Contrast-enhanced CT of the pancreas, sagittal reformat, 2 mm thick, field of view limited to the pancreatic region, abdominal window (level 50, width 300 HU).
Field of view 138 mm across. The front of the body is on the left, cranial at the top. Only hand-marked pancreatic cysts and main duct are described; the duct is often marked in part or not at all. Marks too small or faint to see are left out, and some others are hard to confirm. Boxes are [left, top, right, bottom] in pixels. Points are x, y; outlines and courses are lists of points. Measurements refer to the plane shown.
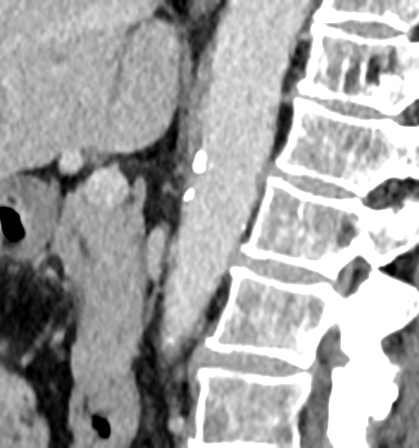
On this image: No pancreatic cyst is seen on this plane. The main duct crosses this plane, about 4 mm wide. Main duct: (84, 250).
IMPRESSION: Main duct up to about 4 mm wide where seen.